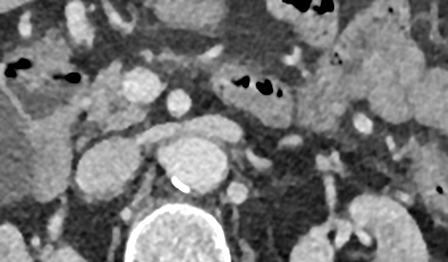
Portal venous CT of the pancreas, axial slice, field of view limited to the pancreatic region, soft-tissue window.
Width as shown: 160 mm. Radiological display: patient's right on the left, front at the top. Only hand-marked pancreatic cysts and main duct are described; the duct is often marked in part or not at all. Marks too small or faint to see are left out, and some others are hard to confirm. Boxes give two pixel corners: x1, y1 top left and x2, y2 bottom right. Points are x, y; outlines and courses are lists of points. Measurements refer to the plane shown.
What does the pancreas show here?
The main duct crosses this plane, about 3 mm wide. Main duct at (115, 108).